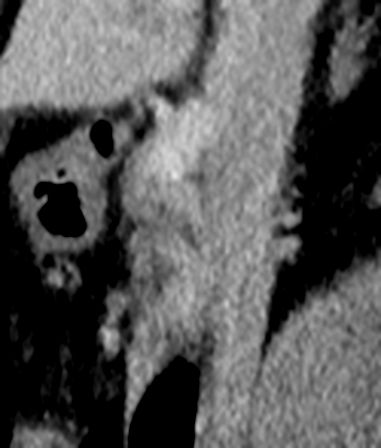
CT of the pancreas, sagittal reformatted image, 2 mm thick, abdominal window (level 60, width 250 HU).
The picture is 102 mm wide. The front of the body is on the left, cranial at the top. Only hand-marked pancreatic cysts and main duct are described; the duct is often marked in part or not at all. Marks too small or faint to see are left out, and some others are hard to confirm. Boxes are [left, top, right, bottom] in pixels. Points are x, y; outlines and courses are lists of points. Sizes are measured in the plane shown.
{"cysts": "No pancreatic cyst is seen on this plane.", "main duct": "The main pancreatic duct meets this plane in two places, about 4 mm in caliber.", "position": "First duct segment at (162, 208). Second duct segment at (186, 232).", "impression": "Main pancreatic duct up to about 4 mm in this view."}